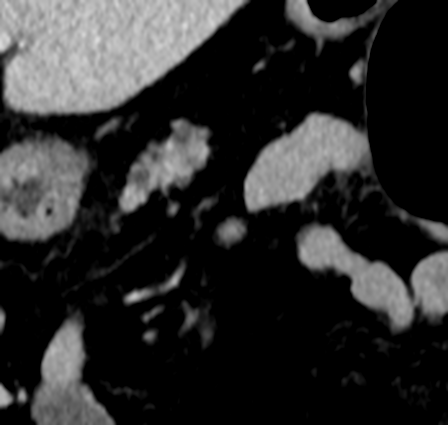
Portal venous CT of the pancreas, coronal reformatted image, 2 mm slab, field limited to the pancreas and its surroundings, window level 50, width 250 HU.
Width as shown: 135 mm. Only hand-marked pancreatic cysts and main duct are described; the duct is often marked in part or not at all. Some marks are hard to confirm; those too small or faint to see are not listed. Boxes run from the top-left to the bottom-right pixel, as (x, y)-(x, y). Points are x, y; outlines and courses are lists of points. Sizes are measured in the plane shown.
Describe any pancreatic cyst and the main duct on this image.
This plane shows two cysts in the pancreas. From left to right on the picture: The first is about 7 by 6 mm. The second is about 7 x 5 mm. First cyst: (128, 170)-(148, 191). Second cyst: (172, 125)-(190, 146).